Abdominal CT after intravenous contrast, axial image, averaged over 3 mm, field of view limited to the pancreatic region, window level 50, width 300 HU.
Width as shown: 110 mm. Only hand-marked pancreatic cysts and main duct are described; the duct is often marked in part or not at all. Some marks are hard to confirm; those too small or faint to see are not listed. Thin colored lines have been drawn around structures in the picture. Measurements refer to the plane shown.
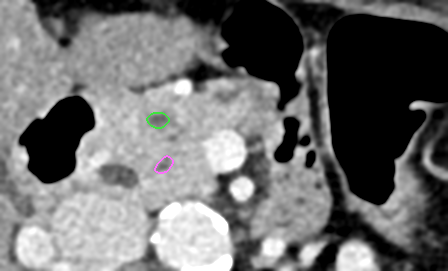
Description: The green outline marks a pancreatic cyst. The structure outlined in pink is the main pancreatic duct. This slice shows a cystic lesion in the pancreas, about 5 mm. The distance from it to the main pancreatic duct is about 8 mm. The main pancreatic duct is cut across, about 3 mm in caliber.
Impression: Pancreatic cystic lesion. Main duct up to about 3 mm wide where seen.